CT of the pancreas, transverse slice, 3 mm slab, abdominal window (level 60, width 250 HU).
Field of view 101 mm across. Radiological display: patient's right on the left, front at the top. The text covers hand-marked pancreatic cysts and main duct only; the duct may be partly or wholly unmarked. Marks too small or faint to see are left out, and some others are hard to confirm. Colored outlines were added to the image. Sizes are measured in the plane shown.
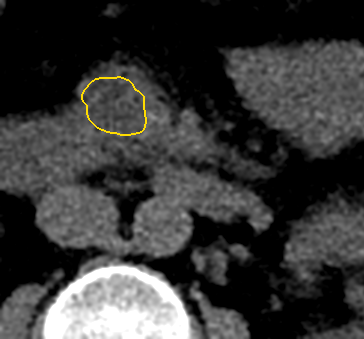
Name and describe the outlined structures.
The structure outlined in yellow is a cystic lesion of the pancreas. A cyst is seen in the pancreas; it measures about 2.0 x 1.5 cm here. It measures about 5 HU.